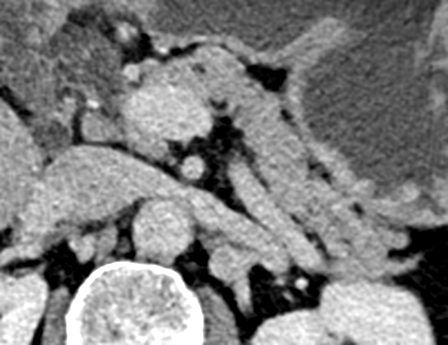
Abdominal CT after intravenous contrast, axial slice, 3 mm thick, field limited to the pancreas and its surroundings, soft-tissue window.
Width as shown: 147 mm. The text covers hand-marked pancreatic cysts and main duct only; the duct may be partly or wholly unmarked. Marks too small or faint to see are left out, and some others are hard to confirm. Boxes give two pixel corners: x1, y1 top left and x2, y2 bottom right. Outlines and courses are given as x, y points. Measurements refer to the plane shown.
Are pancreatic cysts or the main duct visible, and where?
No pancreatic cyst is seen on this slice. The main pancreatic duct meets this plane in two places, about 4 mm in diameter. First duct segment at (197, 67). Second duct segment at (335, 221).